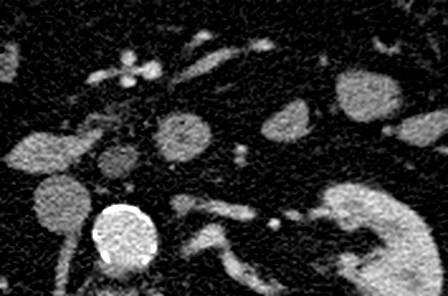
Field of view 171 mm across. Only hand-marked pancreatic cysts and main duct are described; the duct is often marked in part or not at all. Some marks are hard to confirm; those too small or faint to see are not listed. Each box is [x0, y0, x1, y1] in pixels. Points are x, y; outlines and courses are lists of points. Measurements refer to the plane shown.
Abdominal CT, portal venous phase, axial slice, averaged over 3 mm, field of view limited to the pancreatic region, abdominal window (level 50, width 300 HU).
- Cysts: There is a pancreatic cyst, measuring about 17 x 13 mm on this slice.
- Measurements: It measures about 5 HU.
- Position: The edge of the cyst runs through 115,143 135,146 139,153 138,164 130,173 120,177 110,178 105,176 101,172 98,166 98,157 102,151.
- Impression: Pancreatic cyst.